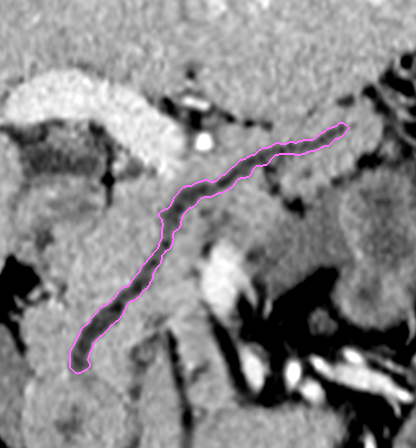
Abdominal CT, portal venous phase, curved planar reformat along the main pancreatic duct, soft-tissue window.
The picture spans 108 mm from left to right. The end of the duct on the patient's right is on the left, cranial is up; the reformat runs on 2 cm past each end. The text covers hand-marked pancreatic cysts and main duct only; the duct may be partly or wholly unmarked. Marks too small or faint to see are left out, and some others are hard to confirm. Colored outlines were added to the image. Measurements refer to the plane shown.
FINDINGS: The structure outlined in pink is the main pancreatic duct. A 100 mm stretch of the main pancreatic duct lies in the plane, about 4 mm in diameter.
IMPRESSION: Main pancreatic duct up to about 4 mm in this view.